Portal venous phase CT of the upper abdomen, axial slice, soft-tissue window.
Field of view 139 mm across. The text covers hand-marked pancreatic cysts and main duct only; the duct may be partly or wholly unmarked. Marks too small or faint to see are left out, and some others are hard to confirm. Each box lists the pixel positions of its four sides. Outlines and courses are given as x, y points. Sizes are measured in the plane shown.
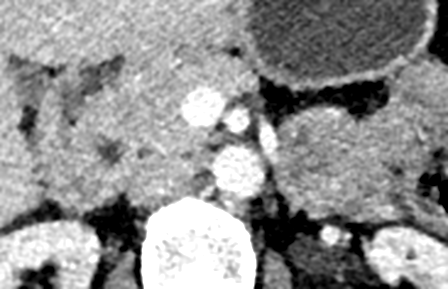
FINDINGS: This slice does not pass through a cyst. The main duct crosses this plane, about 3 mm in diameter. Position of the main duct: (141, 152).
Impression: Main pancreatic duct up to about 3 mm in this view.